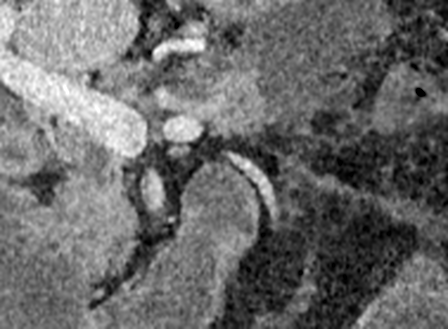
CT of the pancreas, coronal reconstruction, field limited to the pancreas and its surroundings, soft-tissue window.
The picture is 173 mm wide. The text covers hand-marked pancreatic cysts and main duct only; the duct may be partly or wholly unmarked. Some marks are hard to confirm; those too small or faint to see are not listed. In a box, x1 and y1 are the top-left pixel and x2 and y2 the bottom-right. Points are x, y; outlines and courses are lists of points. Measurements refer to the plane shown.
This plane does not pass through a cyst. The main pancreatic duct meets this plane in two places, 4 to 8 mm in caliber. First duct segment at (96, 158). Second duct segment at (242, 102).